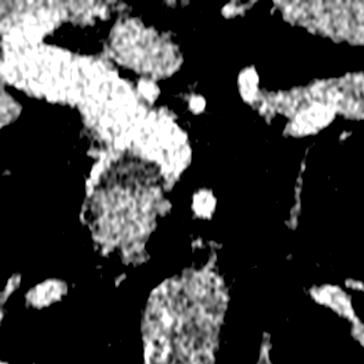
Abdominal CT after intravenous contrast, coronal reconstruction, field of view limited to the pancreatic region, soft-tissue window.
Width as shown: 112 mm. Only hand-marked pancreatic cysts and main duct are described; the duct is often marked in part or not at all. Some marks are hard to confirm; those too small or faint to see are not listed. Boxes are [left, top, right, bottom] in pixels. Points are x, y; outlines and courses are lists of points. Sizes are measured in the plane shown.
Pancreatic cystic lesion, about 19 by 12 mm in this plane. Its attenuation is about 20 HU; the surrounding tissue measures about 130 HU. Cyst at [101, 151, 161, 194].